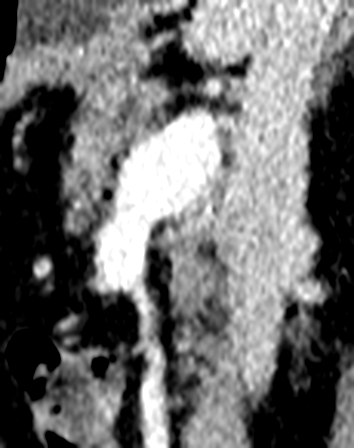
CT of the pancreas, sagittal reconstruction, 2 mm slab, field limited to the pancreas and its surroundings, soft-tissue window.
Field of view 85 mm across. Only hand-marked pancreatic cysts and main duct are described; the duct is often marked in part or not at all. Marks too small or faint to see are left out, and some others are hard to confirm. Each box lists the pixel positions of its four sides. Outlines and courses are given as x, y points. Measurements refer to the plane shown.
On this image: There is a pancreatic cyst, measuring about 9 x 7 mm on this plane. Position of the cyst: left=111, top=97, right=142, bottom=129.
Summary: Pancreatic cyst.